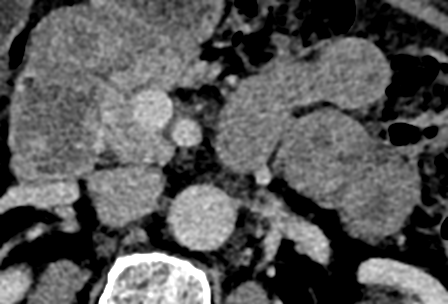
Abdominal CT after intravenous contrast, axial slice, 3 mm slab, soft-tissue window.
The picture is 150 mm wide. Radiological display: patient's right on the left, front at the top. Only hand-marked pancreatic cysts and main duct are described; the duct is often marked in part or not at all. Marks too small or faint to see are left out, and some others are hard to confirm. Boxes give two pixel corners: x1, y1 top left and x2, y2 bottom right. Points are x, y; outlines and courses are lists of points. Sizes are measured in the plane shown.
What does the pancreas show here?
This slice does not pass through a cyst. The main pancreatic duct runs in this plane for about 7 mm, about 2 mm in caliber. Course of the main duct: 135,89 143,85.